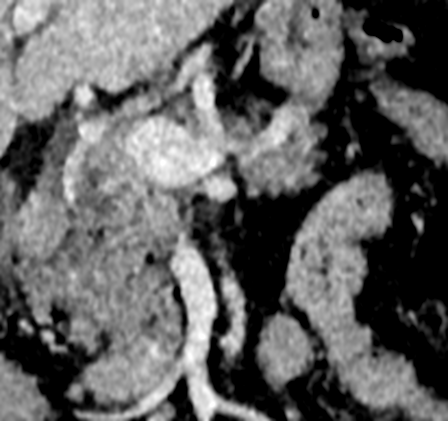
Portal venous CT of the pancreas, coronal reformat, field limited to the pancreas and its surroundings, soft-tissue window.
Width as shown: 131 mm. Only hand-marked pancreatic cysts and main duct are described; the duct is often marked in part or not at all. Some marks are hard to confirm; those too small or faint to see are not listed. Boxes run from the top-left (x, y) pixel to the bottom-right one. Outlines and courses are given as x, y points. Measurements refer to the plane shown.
FINDINGS: Two pancreatic cysts are seen on this plane. From left to right on the picture: The first measures about 5 mm. The second is about 4 mm. The second lies about 3 mm from the main duct. The main duct crosses this plane, about 3 mm in diameter. First cyst: (129, 278). Position of the second cyst: (150, 191). Position of the main duct: (137, 217).
Summary: Two pancreatic cysts in this view. Main duct up to about 3 mm wide where seen.